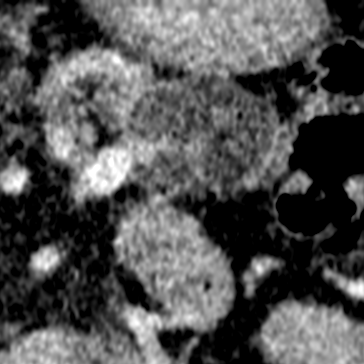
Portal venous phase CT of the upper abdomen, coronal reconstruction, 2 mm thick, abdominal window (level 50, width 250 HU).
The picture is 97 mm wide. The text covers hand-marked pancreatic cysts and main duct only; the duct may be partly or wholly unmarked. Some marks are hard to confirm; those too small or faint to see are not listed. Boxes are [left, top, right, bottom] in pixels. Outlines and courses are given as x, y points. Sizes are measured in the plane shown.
Two pancreatic cysts are seen on this plane. They are listed from left to right on the picture. The first measures about 14 by 6 mm. The first is cut off by the edge of the picture. The second measures about 41 by 30 mm. The second measures about 5 HU. First cyst: [0, 73, 45, 101]. Position of the second cyst: [126, 75, 277, 190].